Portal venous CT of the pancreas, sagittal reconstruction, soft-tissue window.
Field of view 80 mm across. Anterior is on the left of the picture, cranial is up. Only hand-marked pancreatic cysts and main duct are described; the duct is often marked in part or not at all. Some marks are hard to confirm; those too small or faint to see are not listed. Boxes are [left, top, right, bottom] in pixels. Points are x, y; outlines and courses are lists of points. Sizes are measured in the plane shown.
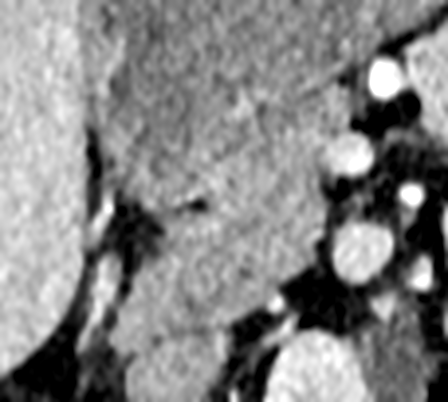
FINDINGS: There is a pancreatic cystic lesion, measuring about 3 mm on this plane. Cyst: (244, 273).
Summary: Cystic lesion in the pancreas.